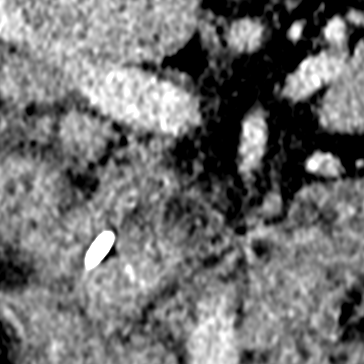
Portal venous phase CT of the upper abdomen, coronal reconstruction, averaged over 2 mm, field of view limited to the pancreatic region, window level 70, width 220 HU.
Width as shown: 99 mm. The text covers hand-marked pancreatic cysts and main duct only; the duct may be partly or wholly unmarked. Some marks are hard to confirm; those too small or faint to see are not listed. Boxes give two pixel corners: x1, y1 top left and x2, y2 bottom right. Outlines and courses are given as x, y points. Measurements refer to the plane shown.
FINDINGS: One pancreatic cystic lesion appears as two separate parts on this plane. They are listed from left to right on the picture. The first measures about 9 x 8 mm. The second is about 13 by 9 mm. The first measures about 25 HU. The attenuation of the second is about 10 HU; the surrounding tissue measures about 50 HU. Outline of the first part: 139,200 147,205 147,212 153,222 153,227 143,230 123,228 121,222 124,214. Outline of the second part: 172,196 189,199 202,208 208,219 207,224 202,228 198,228 192,236 188,237 182,228 169,223 164,217 164,210 167,201.
Summary: Pancreatic cystic lesion.